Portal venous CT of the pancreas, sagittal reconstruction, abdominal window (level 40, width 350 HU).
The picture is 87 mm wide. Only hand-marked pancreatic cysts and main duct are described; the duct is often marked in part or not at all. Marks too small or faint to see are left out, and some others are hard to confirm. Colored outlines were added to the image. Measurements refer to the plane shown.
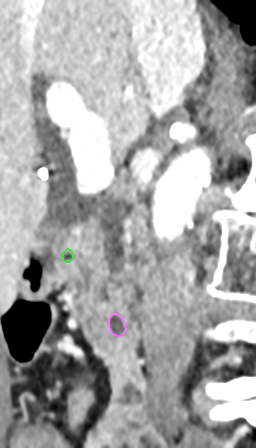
FINDINGS: The structure outlined in green is a cystic lesion of the pancreas. The pink outline marks the main pancreatic duct. This plane shows a cystic lesion in the pancreas, about 4 mm. The main pancreatic duct is cut across, about 5 mm in caliber.
IMPRESSION: 4 mm cystic lesion in the pancreas. Main pancreatic duct up to about 5 mm in this view.